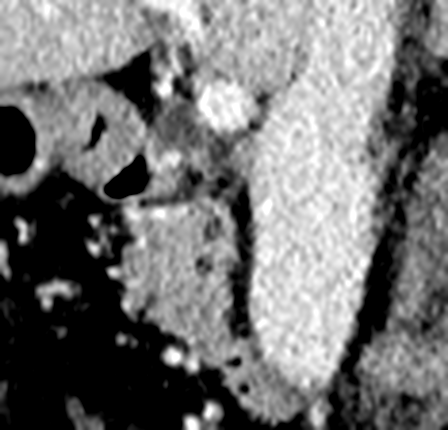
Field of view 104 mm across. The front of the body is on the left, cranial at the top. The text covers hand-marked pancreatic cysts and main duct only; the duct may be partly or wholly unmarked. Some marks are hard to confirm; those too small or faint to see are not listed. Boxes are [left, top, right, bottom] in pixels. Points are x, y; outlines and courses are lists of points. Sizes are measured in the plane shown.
Abdominal CT after intravenous contrast, sagittal reconstruction, averaged over 3 mm, soft-tissue window.
On this image: This plane does not pass through a cyst. The main pancreatic duct is cut across, about 4 mm in diameter. Main duct: (203, 266).
Impression: Main pancreatic duct up to about 4 mm in this view.